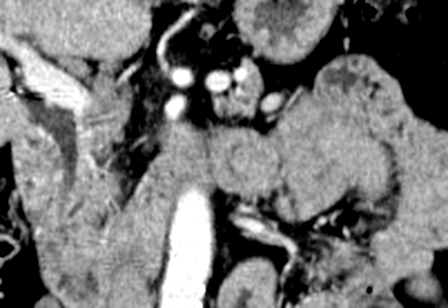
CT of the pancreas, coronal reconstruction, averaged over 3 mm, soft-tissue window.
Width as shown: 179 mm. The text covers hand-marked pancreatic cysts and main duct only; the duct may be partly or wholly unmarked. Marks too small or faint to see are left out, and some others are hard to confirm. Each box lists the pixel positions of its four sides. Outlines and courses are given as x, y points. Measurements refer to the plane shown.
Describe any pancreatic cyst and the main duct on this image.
No pancreatic cyst is seen on this plane. The main pancreatic duct meets this plane in two places, about 3 mm wide. Course of the first duct segment: (71, 214) (79, 204). Second duct segment at (245, 101).